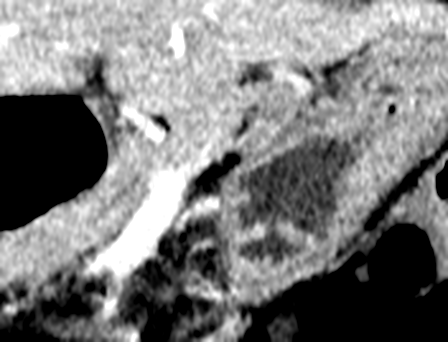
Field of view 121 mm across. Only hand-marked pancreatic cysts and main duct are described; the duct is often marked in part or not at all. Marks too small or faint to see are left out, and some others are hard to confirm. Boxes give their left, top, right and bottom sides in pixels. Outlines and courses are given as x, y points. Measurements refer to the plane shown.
CT of the pancreas, coronal reformat, 2 mm slab, soft-tissue window.
Findings: This plane does not pass through a cyst. The main duct can be followed for about 9 mm on this plane, about 2 mm in caliber. Course of the main duct: (118, 196) (133, 183).
Summary: Main duct up to about 2 mm wide where seen.